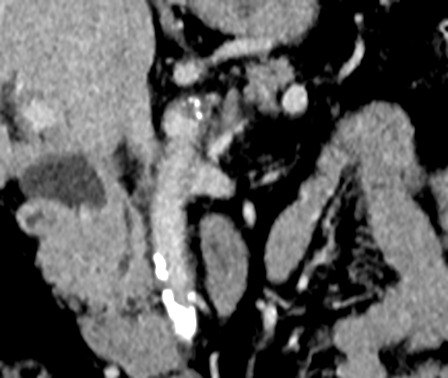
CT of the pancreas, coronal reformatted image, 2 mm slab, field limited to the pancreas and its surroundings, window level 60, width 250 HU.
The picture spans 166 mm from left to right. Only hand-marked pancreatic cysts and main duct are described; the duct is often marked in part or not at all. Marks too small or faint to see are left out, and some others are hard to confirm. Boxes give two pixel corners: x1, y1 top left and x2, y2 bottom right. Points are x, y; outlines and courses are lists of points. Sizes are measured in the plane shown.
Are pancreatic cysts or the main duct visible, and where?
No pancreatic cyst is seen on this plane. The main duct is cut in two separate segments on this plane, about 5 mm in caliber. First duct segment at (126, 213). Position of the second duct segment: (123, 264).